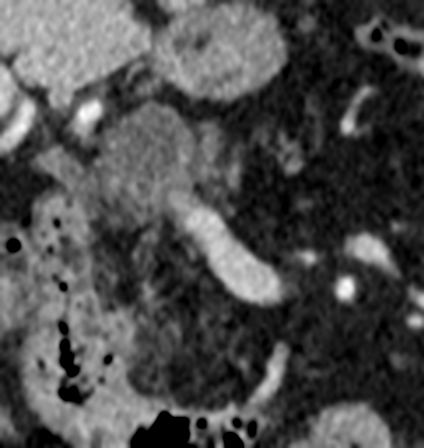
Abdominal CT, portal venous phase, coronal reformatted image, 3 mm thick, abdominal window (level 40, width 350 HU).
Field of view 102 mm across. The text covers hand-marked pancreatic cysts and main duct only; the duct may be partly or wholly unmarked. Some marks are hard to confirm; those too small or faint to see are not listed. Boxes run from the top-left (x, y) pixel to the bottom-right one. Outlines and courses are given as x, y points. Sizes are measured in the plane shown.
This plane shows a cyst in the pancreas, about 20 by 15 mm. It measures about 5 HU. The edge of the cyst runs through 149,100 170,107 183,122 183,132 177,150 177,163 160,181 147,181 139,175 128,160 122,135 127,118.